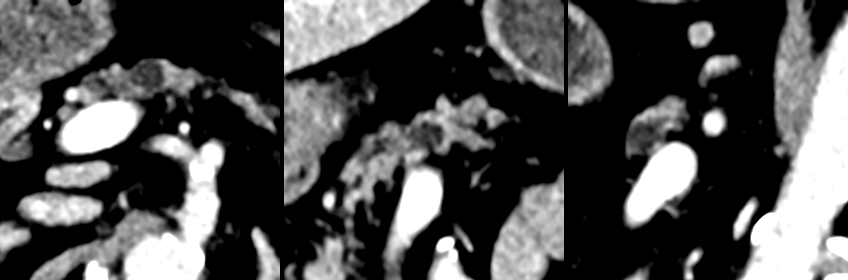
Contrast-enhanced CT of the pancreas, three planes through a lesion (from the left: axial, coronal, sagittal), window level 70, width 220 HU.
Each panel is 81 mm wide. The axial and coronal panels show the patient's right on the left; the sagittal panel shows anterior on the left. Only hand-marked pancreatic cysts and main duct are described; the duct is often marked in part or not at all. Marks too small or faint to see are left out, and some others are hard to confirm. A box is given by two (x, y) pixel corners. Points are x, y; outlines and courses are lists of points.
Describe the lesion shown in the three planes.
All three panels show a cystic lesion in the pancreas. Here it spans about 10 mm from side to side, 10 mm from front to back and 9 mm from top to bottom. Its attenuation is about 10 HU. Position of the cyst on the axial panel: (132, 60)-(163, 89). Position of the cyst on the coronal panel: (411, 122)-(443, 149). Cyst on the sagittal panel at (626, 119)-(660, 149).